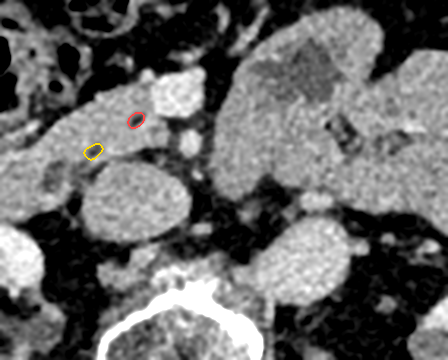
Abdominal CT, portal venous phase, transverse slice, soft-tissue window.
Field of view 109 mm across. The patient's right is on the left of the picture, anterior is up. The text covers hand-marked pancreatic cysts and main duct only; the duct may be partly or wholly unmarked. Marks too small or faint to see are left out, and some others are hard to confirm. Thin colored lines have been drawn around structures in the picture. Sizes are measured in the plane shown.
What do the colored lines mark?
The structure outlined in red is a cystic lesion of the pancreas. The structure outlined in yellow is the main pancreatic duct. There is a pancreatic cyst, measuring about 4 mm on this slice. The main pancreatic duct is cut across, about 3 mm in caliber.